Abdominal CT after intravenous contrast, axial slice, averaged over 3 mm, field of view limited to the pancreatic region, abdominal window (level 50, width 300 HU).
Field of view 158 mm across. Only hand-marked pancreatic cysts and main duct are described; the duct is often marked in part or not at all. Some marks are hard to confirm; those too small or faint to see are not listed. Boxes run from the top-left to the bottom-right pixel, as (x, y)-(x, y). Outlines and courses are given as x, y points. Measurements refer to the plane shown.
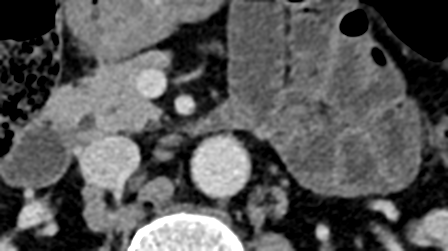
Findings: This slice does not pass through a cyst. The main pancreatic duct is cut across, about 3 mm in caliber. Position of the main duct: (113, 109).
IMPRESSION: Main duct up to about 3 mm wide where seen.